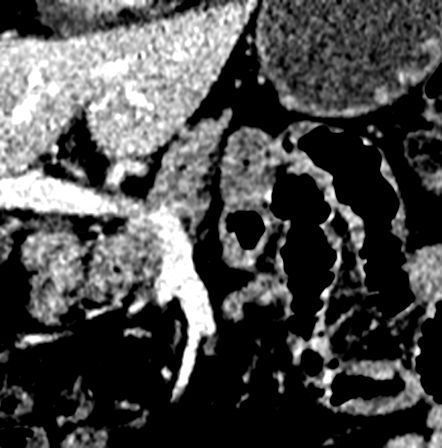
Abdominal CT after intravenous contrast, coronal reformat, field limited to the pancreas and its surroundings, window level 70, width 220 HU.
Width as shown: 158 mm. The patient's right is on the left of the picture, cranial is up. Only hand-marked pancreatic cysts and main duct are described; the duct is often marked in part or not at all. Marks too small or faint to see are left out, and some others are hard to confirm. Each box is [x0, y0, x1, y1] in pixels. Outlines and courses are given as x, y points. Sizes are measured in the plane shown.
Findings: No pancreatic cyst is seen on this plane. A 13 mm stretch of the main pancreatic duct lies in the plane, about 3 mm wide. The main duct runs through 173,183 185,162.
IMPRESSION: Main duct up to about 3 mm wide where seen.